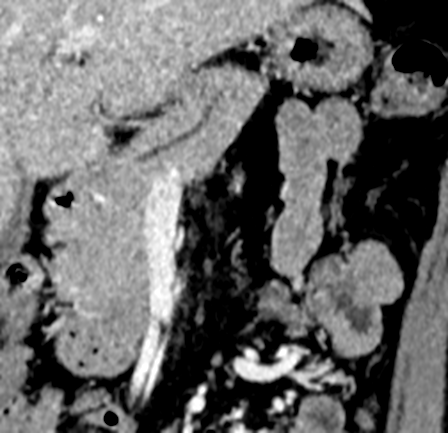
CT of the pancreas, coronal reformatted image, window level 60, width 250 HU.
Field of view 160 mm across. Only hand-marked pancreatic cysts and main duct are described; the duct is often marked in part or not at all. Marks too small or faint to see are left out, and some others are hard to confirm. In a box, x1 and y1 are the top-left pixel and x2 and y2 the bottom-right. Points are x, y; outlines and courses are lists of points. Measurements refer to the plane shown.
Findings: No pancreatic cyst is seen on this plane. The main pancreatic duct can be followed for about 35 mm in one stretch, and two shorter segments are also cut; it is about 3 mm in caliber. First duct segment at (95, 350). The second duct segment runs through 141,158 161,148 182,137 195,129 209,109. Position of the third duct segment: (219, 95).
IMPRESSION: Main pancreatic duct up to about 3 mm in this view.